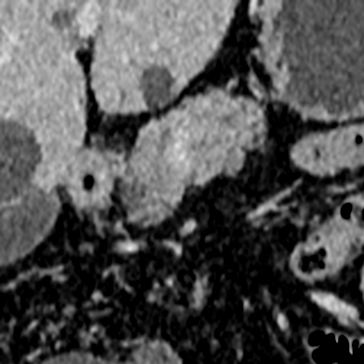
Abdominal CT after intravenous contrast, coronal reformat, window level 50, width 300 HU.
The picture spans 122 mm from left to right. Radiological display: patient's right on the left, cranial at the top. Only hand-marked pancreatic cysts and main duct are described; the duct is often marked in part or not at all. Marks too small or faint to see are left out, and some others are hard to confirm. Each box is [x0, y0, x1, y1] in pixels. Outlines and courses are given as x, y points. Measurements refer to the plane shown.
- Cysts: Pancreatic cyst, about 11 x 9 mm in this plane.
- Measurements: It measures about 10 HU.
- Main duct: The main duct is cut in two separate segments on this plane, about 3 mm in diameter.
- Position: Cyst at [120, 178, 145, 210]. Position of the first duct segment: (163, 137). Position of the second duct segment: (228, 119).
- Impression: Cyst in the pancreas. Main duct up to about 3 mm wide where seen.